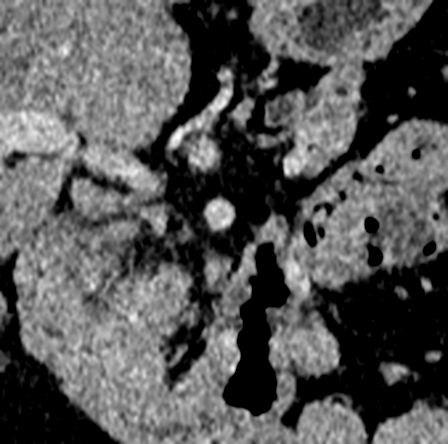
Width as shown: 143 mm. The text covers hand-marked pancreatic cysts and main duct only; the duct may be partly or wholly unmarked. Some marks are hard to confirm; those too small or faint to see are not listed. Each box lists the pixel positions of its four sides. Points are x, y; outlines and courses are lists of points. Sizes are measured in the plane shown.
CT of the pancreas, coronal reformatted image, field limited to the pancreas and its surroundings, abdominal window (level 60, width 250 HU).
Findings: Two pancreatic cysts are seen on this plane. They are listed from left to right on the picture. The first measures about 10 by 9 mm. The second is about 4 mm. The first measures about 5 HU. The edge of the first cyst runs through (280, 99) (285, 99) (292, 104) (293, 107) (290, 116) (293, 123) (291, 125) (276, 125) (273, 123) (273, 116) (268, 110) (270, 106). Second cyst: (341, 90).
Summary: Two pancreatic cysts in this view.